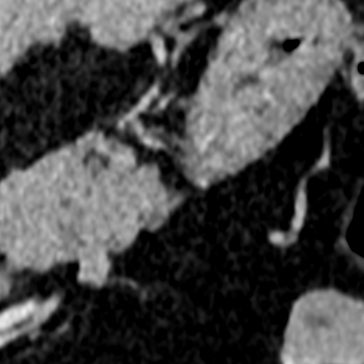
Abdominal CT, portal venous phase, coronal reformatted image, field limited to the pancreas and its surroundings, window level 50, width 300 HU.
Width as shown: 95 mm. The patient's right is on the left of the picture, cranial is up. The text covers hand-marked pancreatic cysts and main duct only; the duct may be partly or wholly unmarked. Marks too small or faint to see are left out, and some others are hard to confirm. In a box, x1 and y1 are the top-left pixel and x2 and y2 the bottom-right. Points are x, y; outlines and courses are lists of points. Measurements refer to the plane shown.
Two pancreatic cysts are seen on this plane. They are listed from left to right on the picture. The first is about 4 mm. The second measures about 4 mm. First cyst at (65, 202). Second cyst: (153, 216).